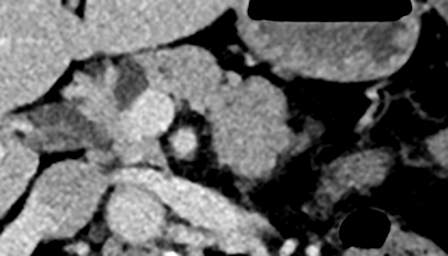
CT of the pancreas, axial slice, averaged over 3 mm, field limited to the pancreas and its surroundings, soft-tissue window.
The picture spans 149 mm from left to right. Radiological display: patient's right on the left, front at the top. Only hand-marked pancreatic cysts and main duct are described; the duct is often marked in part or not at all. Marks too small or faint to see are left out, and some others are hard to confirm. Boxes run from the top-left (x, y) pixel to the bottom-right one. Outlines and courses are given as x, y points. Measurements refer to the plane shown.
- Cysts: There is a pancreatic cyst, measuring about 18 by 11 mm on this slice.
- Measurements: Its attenuation is about 10 HU.
- Main duct: The main pancreatic duct is cut across, about 3 mm in diameter.
- Position: Cyst at (113, 58) to (147, 110). Main duct: (161, 69).
- Impression: Pancreatic cyst, up to 18 mm. Main duct up to about 3 mm wide where seen.